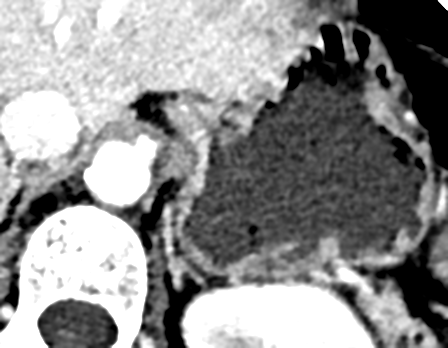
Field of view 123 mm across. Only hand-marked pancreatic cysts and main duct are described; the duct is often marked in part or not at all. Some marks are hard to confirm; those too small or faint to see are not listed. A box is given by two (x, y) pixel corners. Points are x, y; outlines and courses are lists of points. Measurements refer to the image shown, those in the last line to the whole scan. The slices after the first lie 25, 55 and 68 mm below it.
CT of the pancreas, series of 4 axial images, cranial to caudal, soft-tissue window.
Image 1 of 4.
There is a pancreatic cyst, measuring about 3 mm on this slice. Position of the cyst: (418, 338).
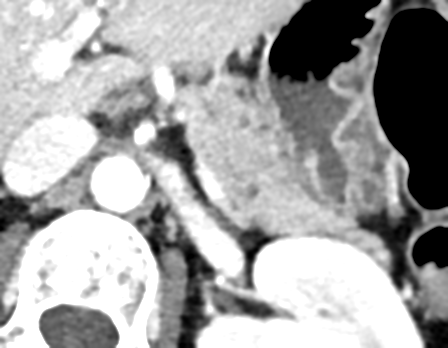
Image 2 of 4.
This slice shows a cyst in the pancreas, about 5 mm. The main duct is cut in two separate segments on this slice, about 3 mm wide. Cyst at (241, 184)-(258, 199). First duct segment at (205, 105). Position of the second duct segment: (238, 175).
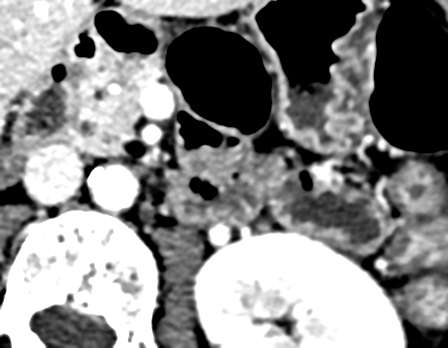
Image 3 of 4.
There is a pancreatic cyst, measuring about 4 mm on this slice. Cyst: (98, 95).
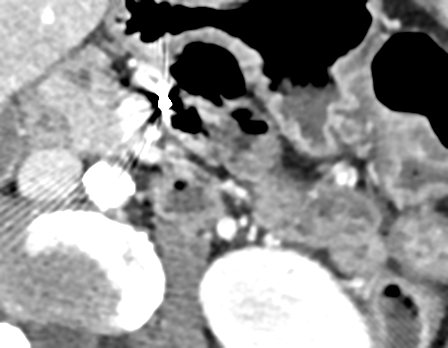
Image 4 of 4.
Pancreatic cyst, about 7 x 5 mm in this plane. Cyst at (65, 69)-(89, 87).
Summary: Four cystic lesions of the pancreas, the largest 10 mm. Main pancreatic duct up to about 3 mm.